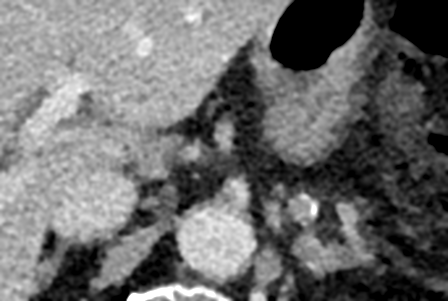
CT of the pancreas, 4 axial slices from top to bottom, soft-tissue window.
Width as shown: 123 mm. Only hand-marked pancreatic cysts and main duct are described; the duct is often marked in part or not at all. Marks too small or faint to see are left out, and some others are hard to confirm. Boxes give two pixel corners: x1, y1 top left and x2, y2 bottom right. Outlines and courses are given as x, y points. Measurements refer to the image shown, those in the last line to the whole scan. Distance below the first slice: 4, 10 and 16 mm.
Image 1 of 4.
This slice shows a cyst in the pancreas, about 3 mm. Cyst: (361, 225).
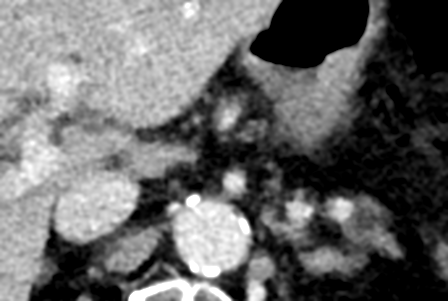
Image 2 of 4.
There is a pancreatic cyst, measuring about 9 by 7 mm on this slice. Outline of the cyst: 360,208 370,210 375,217 375,222 371,230 357,235 350,233 347,228 352,214.
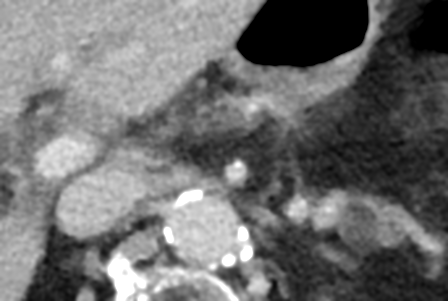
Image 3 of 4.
A cyst is seen in the pancreas; it measures about 15 by 11 mm here. The edge of the cyst runs through 354,201 362,202 369,207 377,219 376,237 378,245 363,255 353,251 343,241 339,229 343,207.
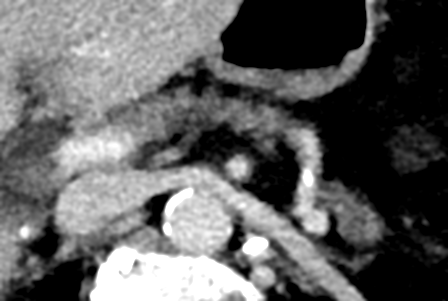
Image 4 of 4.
Pancreatic cyst, about 9 x 5 mm in this plane. Outline of the cyst: 358,213 365,214 367,218 367,223 362,228 355,230 357,239 365,239 366,243 364,245 348,240 350,232 349,223 352,217.
Summary: Pancreatic cyst, up to 18 mm.